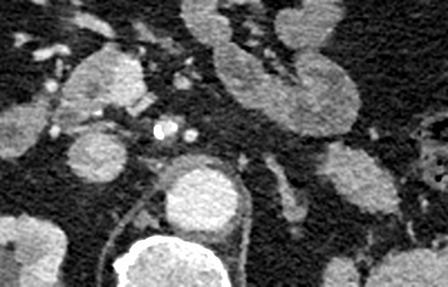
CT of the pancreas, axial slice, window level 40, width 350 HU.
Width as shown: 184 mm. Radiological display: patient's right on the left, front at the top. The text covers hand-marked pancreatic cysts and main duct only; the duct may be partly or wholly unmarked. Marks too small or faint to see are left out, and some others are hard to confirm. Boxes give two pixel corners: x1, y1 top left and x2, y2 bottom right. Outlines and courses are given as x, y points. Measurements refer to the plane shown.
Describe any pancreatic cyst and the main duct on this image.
This slice does not pass through a cyst. The main pancreatic duct is cut across, about 5 mm in diameter. Main duct at (91, 93).